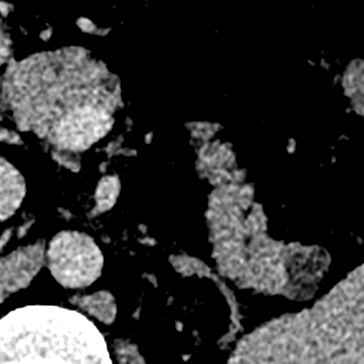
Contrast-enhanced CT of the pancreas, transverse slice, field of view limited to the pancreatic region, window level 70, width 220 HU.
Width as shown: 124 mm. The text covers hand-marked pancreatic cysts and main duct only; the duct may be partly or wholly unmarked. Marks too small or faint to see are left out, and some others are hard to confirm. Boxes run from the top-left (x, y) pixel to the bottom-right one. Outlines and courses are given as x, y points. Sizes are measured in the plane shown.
Two pancreatic cystic lesions are seen on this slice. From left to right on the picture: The first is about 6 by 5 mm. The second is about 2.0 x 1.4 cm. The attenuation of the second is about 5 HU. First cyst at (100, 77) to (118, 92). The edge of the second cyst runs through 315,249 322,249 325,251 327,266 318,274 318,286 312,296 309,298 296,299 287,291 285,286 285,260 292,254 307,254.